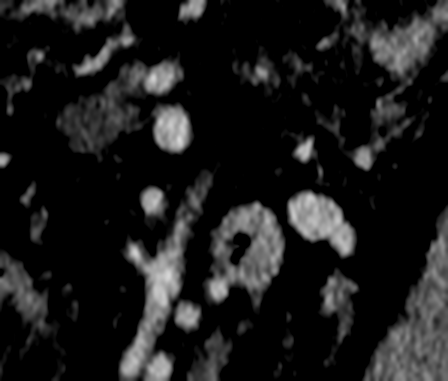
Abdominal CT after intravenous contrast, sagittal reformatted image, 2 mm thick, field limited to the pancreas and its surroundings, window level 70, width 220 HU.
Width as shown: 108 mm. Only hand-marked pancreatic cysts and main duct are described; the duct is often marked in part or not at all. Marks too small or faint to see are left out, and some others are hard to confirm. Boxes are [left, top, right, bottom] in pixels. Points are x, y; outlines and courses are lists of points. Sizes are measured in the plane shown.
Findings: There are two pancreatic cysts in view. From left to right on the picture: The first measures about 16 by 12 mm. The second is about 12 by 6 mm. The second is cut off by the edge of the picture. The attenuation of the first is about 0 HU. First cyst: [58, 92, 110, 153]. Position of the second cyst: [188, 343, 221, 380].
Impression: Two cystic lesions of the pancreas on this image.